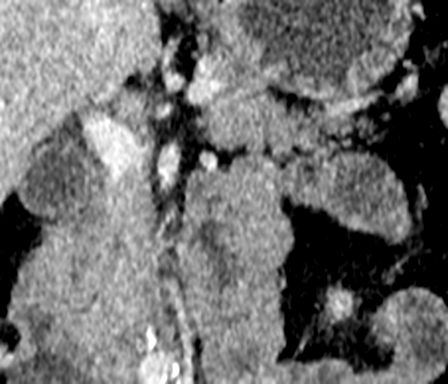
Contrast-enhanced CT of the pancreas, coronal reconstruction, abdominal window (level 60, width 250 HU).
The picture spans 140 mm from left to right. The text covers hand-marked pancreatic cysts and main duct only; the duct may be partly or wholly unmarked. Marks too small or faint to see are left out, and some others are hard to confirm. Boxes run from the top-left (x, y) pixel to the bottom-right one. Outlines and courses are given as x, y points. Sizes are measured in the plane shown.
On this image: This plane does not pass through a cyst. The main pancreatic duct is cut across, about 3 mm wide. Position of the main duct: (117, 243).
Impression: Main pancreatic duct up to about 3 mm in this view.